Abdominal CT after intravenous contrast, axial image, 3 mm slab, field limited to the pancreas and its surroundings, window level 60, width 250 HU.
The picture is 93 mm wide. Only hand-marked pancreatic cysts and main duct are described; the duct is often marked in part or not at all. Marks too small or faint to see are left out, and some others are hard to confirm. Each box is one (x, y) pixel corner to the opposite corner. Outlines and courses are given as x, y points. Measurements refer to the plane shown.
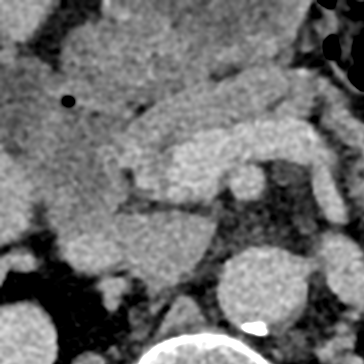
This slice shows a cystic lesion in the pancreas, about 5 mm. Position of the cyst: (158, 137) to (170, 154).